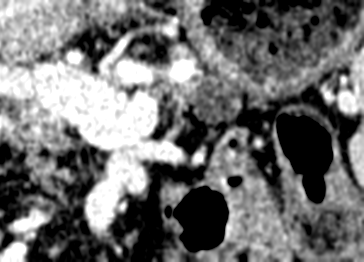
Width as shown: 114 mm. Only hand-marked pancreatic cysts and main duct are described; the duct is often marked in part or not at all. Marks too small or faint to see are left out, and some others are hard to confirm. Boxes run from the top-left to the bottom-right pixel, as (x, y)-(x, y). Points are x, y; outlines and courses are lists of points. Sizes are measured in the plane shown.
Portal venous phase CT of the upper abdomen, coronal reformat, window level 50, width 250 HU.
{"cysts": "There is a pancreatic cyst, measuring about 13 by 9 mm on this plane.", "measurements": "Its attenuation is about 15 HU.", "position": "Cyst at (196, 95)-(234, 124).", "impression": "Cyst in the pancreas."}